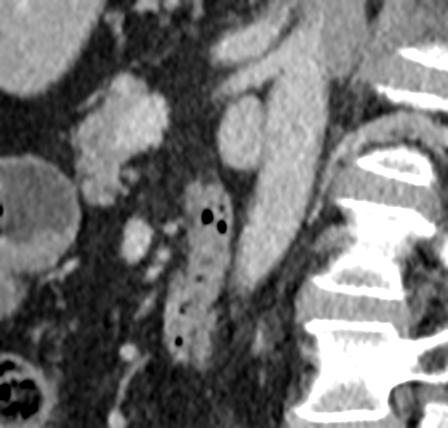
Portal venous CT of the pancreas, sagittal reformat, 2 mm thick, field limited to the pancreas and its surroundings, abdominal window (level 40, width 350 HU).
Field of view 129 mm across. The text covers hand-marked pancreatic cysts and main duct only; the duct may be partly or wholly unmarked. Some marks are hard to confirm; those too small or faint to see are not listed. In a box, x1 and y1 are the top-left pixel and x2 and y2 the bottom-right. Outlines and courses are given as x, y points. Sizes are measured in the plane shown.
Findings: No pancreatic cyst is seen on this plane. The main pancreatic duct is cut across, about 2 mm in caliber. Position of the main duct: (96, 137).
Summary: Main pancreatic duct up to about 2 mm in this view.